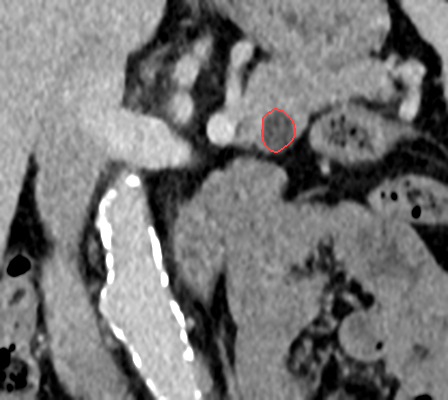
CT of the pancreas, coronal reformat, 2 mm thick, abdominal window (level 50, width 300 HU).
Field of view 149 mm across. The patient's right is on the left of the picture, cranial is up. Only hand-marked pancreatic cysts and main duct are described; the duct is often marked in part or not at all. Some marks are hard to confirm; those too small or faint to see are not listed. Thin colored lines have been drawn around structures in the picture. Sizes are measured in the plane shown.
Description: The red outline marks a pancreatic cyst. A cystic lesion is seen in the pancreas; it measures about 14 by 10 mm here. It measures about 10 HU.
Impression: Pancreatic cystic lesion.